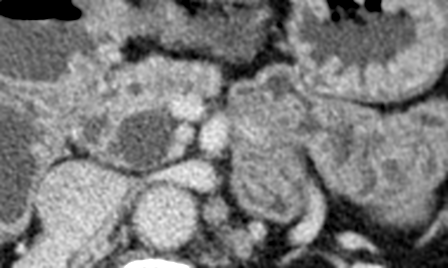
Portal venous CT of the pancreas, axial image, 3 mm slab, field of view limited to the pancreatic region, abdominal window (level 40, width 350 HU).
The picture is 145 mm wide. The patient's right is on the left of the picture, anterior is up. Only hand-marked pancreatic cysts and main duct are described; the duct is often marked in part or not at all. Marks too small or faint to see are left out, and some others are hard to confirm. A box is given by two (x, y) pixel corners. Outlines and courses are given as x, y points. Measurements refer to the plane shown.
Findings: Pancreatic cyst, about 23 by 18 mm in this plane. It measures about 5 HU, against about 85 HU in the tissue around it. The main pancreatic duct is cut across, about 4 mm in diameter. Position of the cyst: (107, 109)-(172, 167). Position of the main duct: (135, 88).
Conclusion: Cyst in the pancreas. Main pancreatic duct up to about 4 mm in this view.